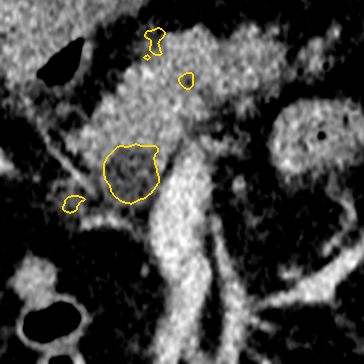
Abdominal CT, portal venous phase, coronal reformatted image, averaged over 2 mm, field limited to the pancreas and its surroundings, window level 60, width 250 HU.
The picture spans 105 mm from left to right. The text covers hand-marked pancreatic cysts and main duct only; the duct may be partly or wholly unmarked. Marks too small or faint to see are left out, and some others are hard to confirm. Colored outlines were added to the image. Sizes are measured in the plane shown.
The structures outlined in yellow are cystic lesions of the pancreas. This plane shows four cystic lesions in the pancreas. From left to right on the picture: The first is about 6 by 4 mm. The second is about 1.8 x 1.6 cm. The third is about 7 by 4 mm. The fourth measures about 4 mm. The attenuation of the second is about 10 HU.